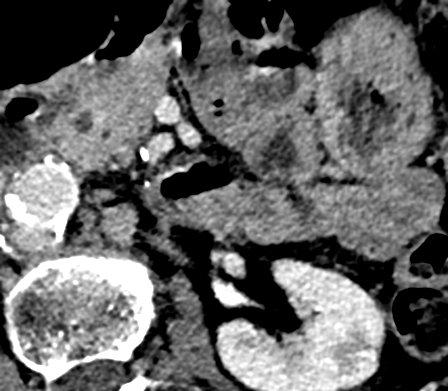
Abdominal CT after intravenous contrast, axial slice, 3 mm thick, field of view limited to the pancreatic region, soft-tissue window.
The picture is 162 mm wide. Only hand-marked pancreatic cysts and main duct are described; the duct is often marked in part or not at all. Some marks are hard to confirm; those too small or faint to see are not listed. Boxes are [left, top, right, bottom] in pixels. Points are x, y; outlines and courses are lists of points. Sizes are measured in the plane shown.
No pancreatic cyst is seen on this slice. The main duct crosses this plane, about 4 mm wide. Position of the main duct: (106, 134).